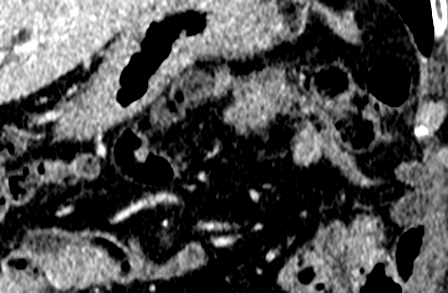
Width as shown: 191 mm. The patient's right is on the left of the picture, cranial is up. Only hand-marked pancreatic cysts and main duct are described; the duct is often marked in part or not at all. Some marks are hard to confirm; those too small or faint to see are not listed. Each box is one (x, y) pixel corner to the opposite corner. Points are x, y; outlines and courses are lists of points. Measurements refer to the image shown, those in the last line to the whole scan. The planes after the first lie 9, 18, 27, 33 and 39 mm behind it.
CT of the pancreas, 6 coronal reformats from front to back, soft-tissue window.
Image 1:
Pancreatic cystic lesion, about 8 by 7 mm in this plane. Position of the cyst: (157, 230) to (172, 247).
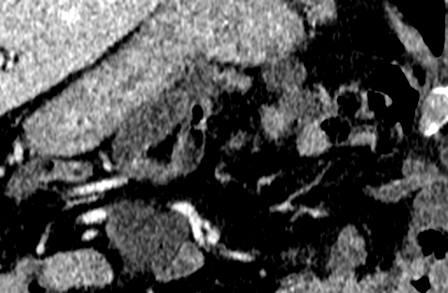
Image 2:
Pancreatic cystic lesion, about 3.9 x 3.4 cm in this plane. Position of the cyst: (109, 200) to (192, 279).
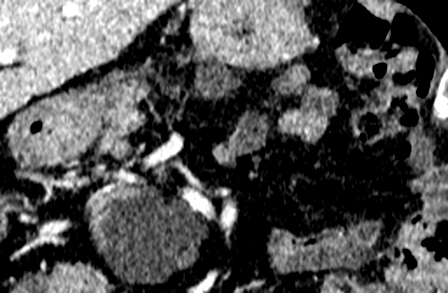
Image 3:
This plane shows a cystic lesion in the pancreas, about 48 x 37 mm. Cyst: (99, 189) to (208, 284).
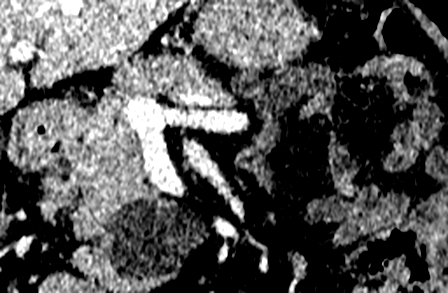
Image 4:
This plane shows a cystic lesion in the pancreas, about 44 x 33 mm. Cyst: (105, 202) to (208, 279).
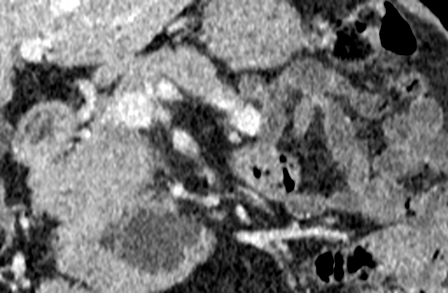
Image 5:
This plane shows a cystic lesion in the pancreas, about 36 x 27 mm. Position of the cyst: (117, 209) to (200, 273).
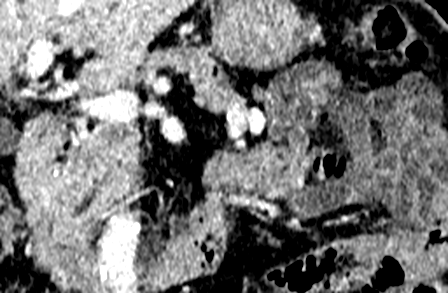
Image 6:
One pancreatic cystic lesion appears as two separate parts on this plane. They are listed from left to right on the picture. The first is about 23 by 14 mm. The second measures about 7 by 5 mm. The first and second are under 3 mm apart and together measure about 28 x 14 mm. The main duct can be followed for about 20 mm on this plane, about 4 mm in diameter. Position of the first part: (136, 227) to (184, 262). Second part: (171, 216) to (186, 228). The main duct runs through 75,214 88,199 97,182.
Impression: One cystic lesion in the pancreas, 50 mm.